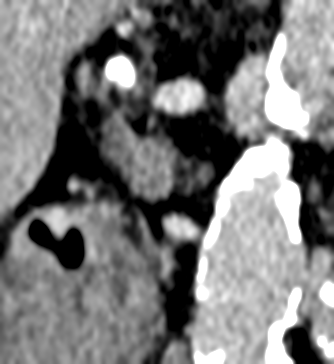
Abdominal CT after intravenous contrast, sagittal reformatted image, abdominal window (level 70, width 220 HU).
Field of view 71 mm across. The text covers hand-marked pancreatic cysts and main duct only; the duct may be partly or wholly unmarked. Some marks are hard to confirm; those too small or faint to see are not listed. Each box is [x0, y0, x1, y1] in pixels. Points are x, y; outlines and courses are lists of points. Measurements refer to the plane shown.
- Cysts: Pancreatic cyst, about 7 x 6 mm in this plane.
- Position: Cyst at [174, 167, 205, 199].
- Impression: Cyst in the pancreas.